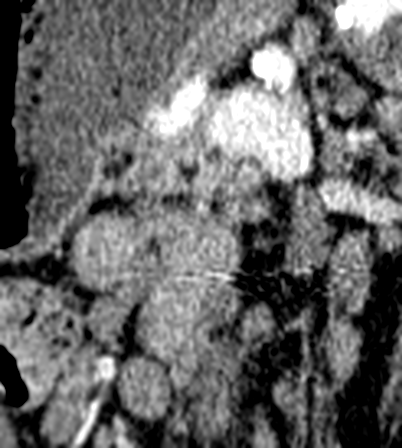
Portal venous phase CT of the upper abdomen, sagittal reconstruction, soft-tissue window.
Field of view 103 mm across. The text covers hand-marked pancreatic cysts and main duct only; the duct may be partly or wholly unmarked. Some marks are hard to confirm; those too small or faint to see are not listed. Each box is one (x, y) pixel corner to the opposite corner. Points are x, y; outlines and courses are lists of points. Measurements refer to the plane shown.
FINDINGS: This plane shows a cyst in the pancreas, about 6 by 5 mm. The main pancreatic duct is cut across, about 3 mm in diameter. Cyst: (177, 160) to (197, 182). Main duct at (154, 172).
IMPRESSION: Cyst in the pancreas. Main pancreatic duct up to about 3 mm in this view.